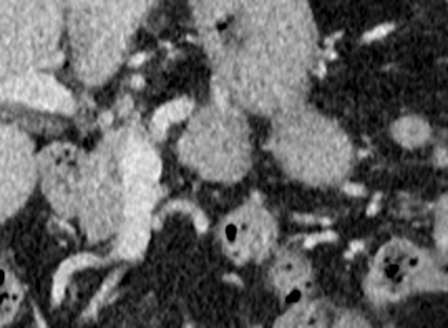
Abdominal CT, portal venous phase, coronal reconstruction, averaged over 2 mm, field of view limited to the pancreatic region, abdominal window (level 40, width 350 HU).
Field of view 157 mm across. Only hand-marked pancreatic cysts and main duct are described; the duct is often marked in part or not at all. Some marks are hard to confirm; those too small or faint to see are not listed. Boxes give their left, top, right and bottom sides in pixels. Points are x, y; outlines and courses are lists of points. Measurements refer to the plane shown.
FINDINGS: The main pancreatic duct meets this plane in two places, about 3 mm wide. First duct segment: (112, 173). Second duct segment: (225, 146).
IMPRESSION: Main pancreatic duct up to about 3 mm in this view.